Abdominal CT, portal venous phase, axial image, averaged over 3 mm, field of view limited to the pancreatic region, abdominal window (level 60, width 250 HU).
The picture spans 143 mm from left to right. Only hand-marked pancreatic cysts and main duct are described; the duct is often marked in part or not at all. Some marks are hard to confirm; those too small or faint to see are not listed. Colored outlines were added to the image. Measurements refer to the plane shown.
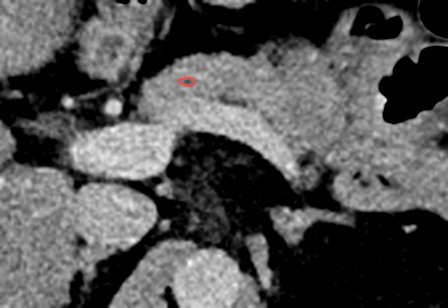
FINDINGS: The red outline marks the main pancreatic duct. This slice does not pass through a cyst. The main pancreatic duct is cut across, about 2 mm wide.
Conclusion: Main pancreatic duct up to about 2 mm in this view.